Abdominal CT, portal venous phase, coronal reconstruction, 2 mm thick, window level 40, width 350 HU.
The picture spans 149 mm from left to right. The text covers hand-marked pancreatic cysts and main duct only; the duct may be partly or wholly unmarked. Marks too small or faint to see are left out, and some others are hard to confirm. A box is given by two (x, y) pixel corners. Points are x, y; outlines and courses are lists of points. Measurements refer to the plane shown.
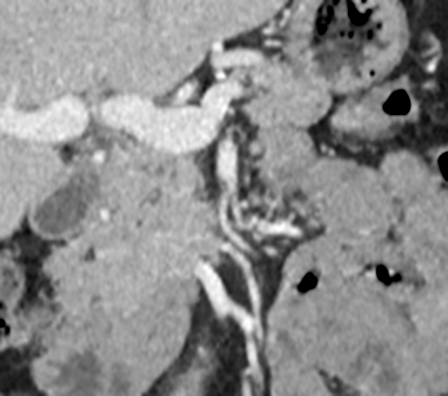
The main duct crosses this plane, about 3 mm wide. Main duct at (159, 171).